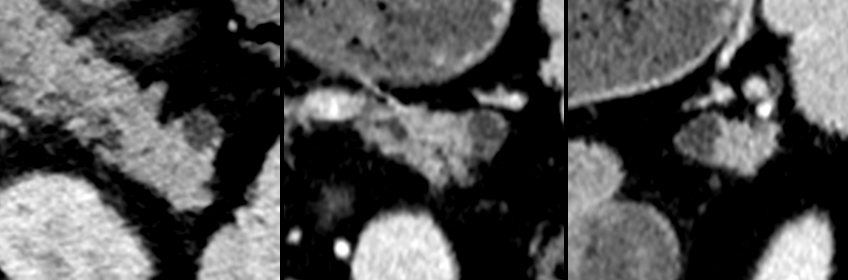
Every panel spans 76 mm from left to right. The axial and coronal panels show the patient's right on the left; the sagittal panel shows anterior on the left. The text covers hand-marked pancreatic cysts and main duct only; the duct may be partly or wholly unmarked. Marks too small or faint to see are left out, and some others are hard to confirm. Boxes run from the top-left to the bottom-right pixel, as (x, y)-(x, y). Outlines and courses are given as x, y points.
Portal venous phase CT of the upper abdomen, three planes through a lesion (from the left: axial, coronal, sagittal), abdominal window (level 50, width 250 HU).
FINDINGS: All three panels show a cyst in the pancreas. Here it spans about 9 mm from side to side, 10 mm from front to back and 11 mm from top to bottom. It measures about 0 HU. Cyst on the axial panel: (183, 115)-(215, 150). Cyst on the coronal panel: (467, 111)-(500, 152). Cyst on the sagittal panel at (684, 115)-(719, 154).
Conclusion: Pancreatic cyst, up to 11 mm.